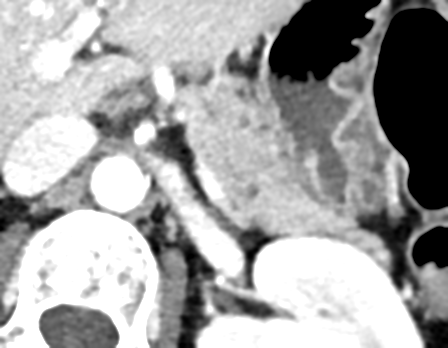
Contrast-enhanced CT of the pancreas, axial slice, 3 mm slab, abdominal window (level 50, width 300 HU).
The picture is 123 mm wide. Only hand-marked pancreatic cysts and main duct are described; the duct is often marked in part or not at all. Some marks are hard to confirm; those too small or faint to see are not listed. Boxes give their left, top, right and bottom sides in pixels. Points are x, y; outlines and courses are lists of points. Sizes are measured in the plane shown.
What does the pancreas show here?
Pancreatic cystic lesion, about 5 mm in this plane. The main pancreatic duct meets this plane in two places, about 3 mm wide. Cyst at left=241, top=184, right=258, bottom=199. First duct segment: (205, 105). Second duct segment: (238, 175).